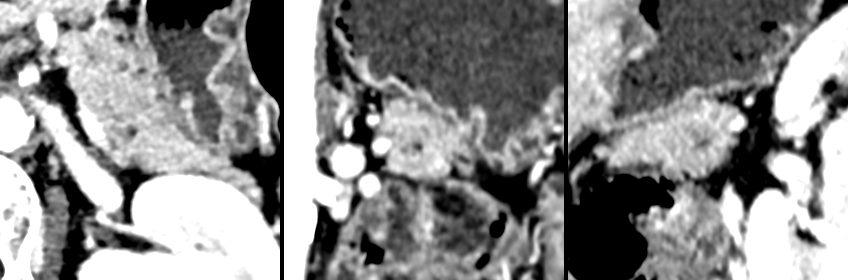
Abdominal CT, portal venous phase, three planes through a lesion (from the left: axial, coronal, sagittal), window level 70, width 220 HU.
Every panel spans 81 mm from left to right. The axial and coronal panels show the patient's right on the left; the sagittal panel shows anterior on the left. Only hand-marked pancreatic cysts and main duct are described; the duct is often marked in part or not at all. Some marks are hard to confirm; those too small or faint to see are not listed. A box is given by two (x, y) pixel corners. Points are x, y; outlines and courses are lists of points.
All three panels show a cyst in the pancreas. Here it spans about 5 mm from side to side, 5 mm from front to back and 6 mm from top to bottom. The main duct can be seen on the axial panel, about 3 mm in caliber. Cyst on the axial panel at (120, 125)-(137, 139). Cyst on the coronal panel: (404, 139)-(422, 154). Position of the cyst on the sagittal panel: (693, 131)-(709, 151).